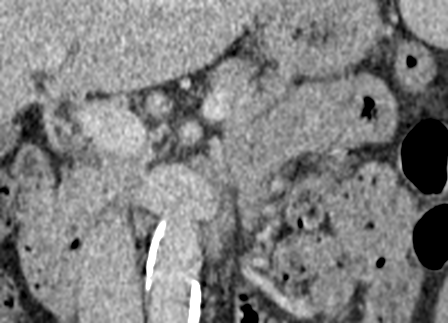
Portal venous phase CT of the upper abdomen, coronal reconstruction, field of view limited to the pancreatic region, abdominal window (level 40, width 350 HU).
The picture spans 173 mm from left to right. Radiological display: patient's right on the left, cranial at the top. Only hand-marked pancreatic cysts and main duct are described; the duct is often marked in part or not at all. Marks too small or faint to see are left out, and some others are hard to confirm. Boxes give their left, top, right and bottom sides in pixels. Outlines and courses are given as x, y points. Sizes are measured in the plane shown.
Findings: This plane does not pass through a cyst. The main duct crosses this plane, about 2 mm in diameter. Position of the main duct: (260, 88).
Conclusion: Main pancreatic duct up to about 2 mm in this view.